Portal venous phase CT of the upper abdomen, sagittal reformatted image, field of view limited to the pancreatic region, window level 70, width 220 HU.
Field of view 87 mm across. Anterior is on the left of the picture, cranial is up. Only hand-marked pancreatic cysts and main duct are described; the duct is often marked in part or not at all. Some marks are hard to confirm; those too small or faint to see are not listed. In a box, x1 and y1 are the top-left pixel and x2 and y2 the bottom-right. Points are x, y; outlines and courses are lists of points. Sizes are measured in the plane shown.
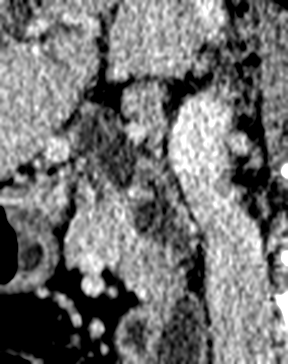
This plane shows a cystic lesion in the pancreas, about 20 by 13 mm. It measures about 10 HU, against about 80 HU in the tissue around it. Cyst: x1=133 y1=185 x2=186 y2=242.